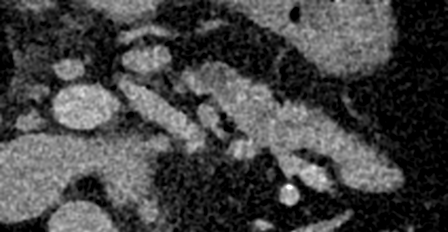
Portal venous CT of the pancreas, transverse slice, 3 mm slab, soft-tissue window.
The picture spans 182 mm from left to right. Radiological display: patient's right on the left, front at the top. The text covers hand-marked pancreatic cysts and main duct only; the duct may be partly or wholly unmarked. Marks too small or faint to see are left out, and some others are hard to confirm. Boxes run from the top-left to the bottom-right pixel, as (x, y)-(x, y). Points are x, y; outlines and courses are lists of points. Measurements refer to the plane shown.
There is a pancreatic cyst, measuring about 12 by 8 mm on this slice. It measures about 10 HU. Position of the cyst: (199, 67)-(228, 87).